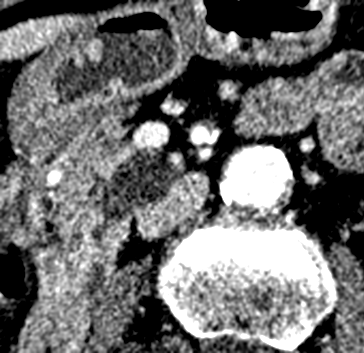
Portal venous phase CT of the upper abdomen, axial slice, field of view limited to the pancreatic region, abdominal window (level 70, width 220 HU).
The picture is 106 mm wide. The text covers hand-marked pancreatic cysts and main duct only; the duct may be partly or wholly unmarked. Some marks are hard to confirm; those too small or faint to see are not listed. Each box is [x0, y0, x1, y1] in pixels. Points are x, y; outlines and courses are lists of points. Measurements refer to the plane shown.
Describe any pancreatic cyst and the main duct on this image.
This slice shows a cyst in the pancreas, about 24 by 15 mm. It measures about 10 HU, against about 90 HU in the tissue around it. The main duct crosses this plane, about 4 mm in caliber. The edge of the cyst runs through 141,151 158,155 171,161 177,171 176,177 169,185 162,198 138,206 120,219 113,218 107,212 107,204 102,196 102,190 111,182 117,167 122,162. Position of the main duct: (96, 234).